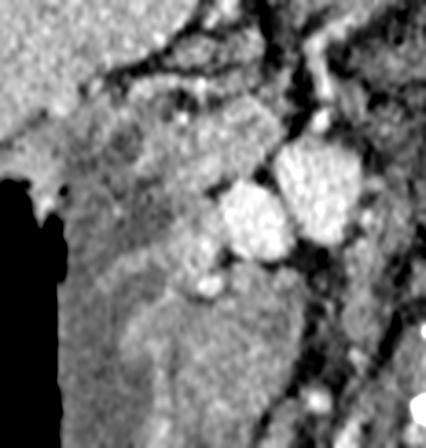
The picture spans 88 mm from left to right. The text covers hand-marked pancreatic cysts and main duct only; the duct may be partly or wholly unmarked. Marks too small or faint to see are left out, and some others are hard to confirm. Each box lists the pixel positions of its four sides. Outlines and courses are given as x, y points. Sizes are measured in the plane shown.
CT of the pancreas, sagittal reformatted image, averaged over 2 mm, field of view limited to the pancreatic region, soft-tissue window.
Description: No pancreatic cyst is seen on this plane. The main duct crosses this plane, about 3 mm wide. Main duct at (244, 127).
Summary: Main pancreatic duct up to about 3 mm in this view.